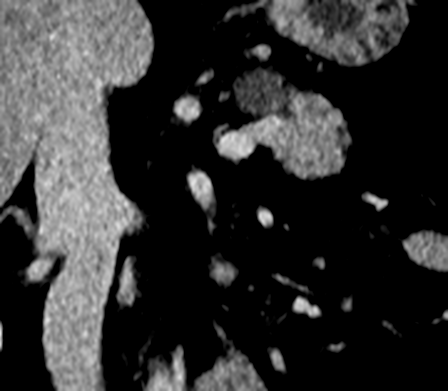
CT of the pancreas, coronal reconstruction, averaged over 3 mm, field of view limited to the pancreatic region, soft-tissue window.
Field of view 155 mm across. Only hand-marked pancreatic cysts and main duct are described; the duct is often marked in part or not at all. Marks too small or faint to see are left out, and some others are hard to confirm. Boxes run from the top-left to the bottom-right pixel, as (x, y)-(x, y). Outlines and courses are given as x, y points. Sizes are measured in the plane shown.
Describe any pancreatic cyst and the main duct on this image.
A cyst is seen in the pancreas; it measures about 24 x 18 mm here. Cyst: (232, 68)-(294, 120).